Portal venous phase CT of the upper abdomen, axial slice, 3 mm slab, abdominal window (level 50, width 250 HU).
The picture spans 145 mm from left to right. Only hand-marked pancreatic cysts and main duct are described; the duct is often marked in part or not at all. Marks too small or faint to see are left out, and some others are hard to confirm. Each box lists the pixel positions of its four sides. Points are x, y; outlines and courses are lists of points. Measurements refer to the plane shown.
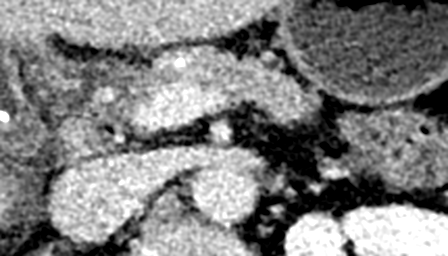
This slice does not pass through a cyst. The main duct crosses this plane, about 2 mm in caliber. Position of the main duct: (228, 69).